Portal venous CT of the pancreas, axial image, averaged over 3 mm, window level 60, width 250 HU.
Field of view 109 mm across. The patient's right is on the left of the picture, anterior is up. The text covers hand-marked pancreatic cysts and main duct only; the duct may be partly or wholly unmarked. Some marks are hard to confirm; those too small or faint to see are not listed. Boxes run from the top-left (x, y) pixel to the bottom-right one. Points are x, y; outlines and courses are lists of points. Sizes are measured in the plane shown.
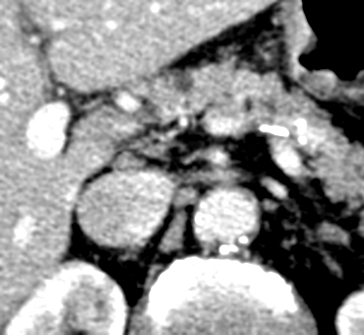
- Cysts: This slice shows a cystic lesion in the pancreas, about 6 mm.
- Position: Position of the cyst: (175, 70) to (193, 89).
- Impression: Pancreatic cystic lesion.